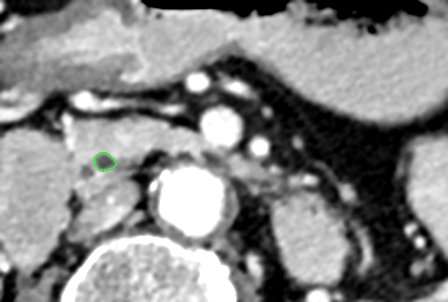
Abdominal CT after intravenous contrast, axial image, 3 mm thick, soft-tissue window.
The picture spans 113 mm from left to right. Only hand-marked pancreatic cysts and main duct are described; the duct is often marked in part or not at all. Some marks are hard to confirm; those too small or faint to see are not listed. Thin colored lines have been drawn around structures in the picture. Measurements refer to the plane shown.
Findings: The green outline marks the main pancreatic duct. No pancreatic cyst is seen on this slice. The main duct crosses this plane, about 4 mm in caliber.
Summary: Main pancreatic duct up to about 4 mm in this view.